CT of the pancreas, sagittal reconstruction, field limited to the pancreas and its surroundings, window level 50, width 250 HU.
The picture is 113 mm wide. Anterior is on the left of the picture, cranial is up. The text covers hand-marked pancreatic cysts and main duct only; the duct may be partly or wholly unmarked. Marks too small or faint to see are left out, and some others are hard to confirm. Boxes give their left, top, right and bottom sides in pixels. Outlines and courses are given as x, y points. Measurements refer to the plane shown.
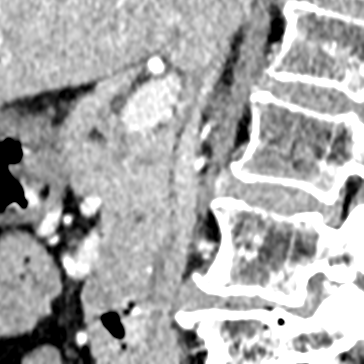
Findings: There is a pancreatic cystic lesion, measuring about 5 mm on this plane. The main pancreatic duct is cut across, about 4 mm in diameter. Cyst: left=134, top=210, right=143, bottom=225. Main duct: (94, 134).
Conclusion: Pancreatic cystic lesion. Main pancreatic duct up to about 4 mm in this view.